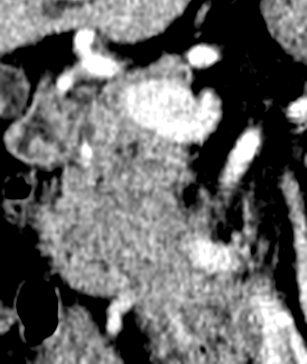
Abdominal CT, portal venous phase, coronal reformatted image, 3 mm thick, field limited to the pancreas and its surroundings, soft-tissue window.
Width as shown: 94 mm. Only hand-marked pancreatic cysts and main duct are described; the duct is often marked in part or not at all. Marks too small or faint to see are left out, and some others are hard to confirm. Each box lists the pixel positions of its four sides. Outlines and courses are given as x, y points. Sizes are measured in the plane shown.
Pancreatic cystic lesion, about 8 x 5 mm in this plane. Position of the cyst: left=117, top=139, right=140, bottom=155.